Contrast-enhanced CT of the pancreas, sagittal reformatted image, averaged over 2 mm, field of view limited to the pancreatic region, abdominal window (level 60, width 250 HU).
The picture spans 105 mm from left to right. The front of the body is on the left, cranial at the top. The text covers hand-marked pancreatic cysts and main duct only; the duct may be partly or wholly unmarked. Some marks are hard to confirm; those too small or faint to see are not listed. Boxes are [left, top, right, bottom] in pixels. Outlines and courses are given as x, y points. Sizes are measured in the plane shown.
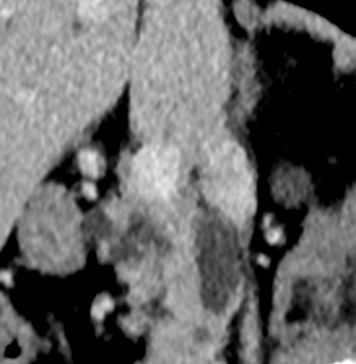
One pancreatic cystic lesion appears as two separate parts on this plane. From left to right on the picture: The first is about 11 by 9 mm. The second is about 10 x 6 mm. The first and second are under 3 mm apart and together measure about 21 x 11 mm. The attenuation of the first is about 5 HU. The second measures about 10 HU. The second lies less than 1 mm from the main pancreatic duct on this image. The main pancreatic duct meets this plane in two places, 4 to 7 mm in diameter. First part: [80, 207, 112, 240]. Second part: [106, 241, 140, 262]. Position of the first duct segment: (139, 231). Second duct segment: (200, 333).